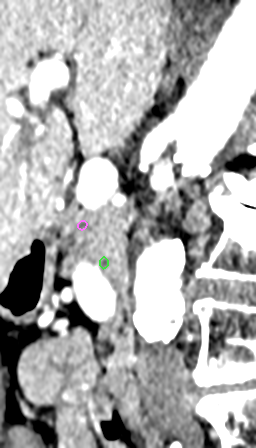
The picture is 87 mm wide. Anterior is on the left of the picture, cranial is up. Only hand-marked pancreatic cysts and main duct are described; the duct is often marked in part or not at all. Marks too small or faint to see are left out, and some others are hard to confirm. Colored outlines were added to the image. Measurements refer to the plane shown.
Abdominal CT after intravenous contrast, sagittal reformatted image, field limited to the pancreas and its surroundings, soft-tissue window.
On this image: The green outline marks a pancreatic cyst. The pink outline marks the main pancreatic duct. Pancreatic cystic lesion, about 3 mm in this plane. The main pancreatic duct is cut across, about 3 mm in caliber.
Conclusion: 3 mm cystic lesion in the pancreas. Main duct up to about 3 mm wide where seen.